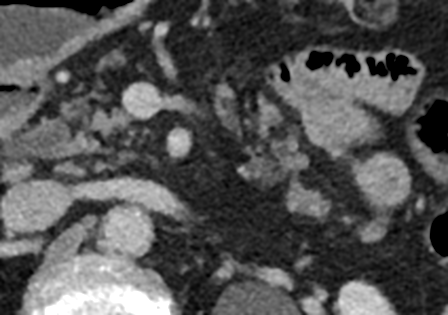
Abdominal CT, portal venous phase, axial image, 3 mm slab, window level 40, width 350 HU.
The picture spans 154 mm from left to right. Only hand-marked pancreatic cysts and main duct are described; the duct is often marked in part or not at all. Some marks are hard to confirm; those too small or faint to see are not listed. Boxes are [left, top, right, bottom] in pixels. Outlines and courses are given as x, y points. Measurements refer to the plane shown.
FINDINGS: This slice shows a cyst in the pancreas, about 11 by 7 mm. Its attenuation is about -5 HU. Position of the cyst: [252, 159, 281, 180].
IMPRESSION: Cyst in the pancreas.